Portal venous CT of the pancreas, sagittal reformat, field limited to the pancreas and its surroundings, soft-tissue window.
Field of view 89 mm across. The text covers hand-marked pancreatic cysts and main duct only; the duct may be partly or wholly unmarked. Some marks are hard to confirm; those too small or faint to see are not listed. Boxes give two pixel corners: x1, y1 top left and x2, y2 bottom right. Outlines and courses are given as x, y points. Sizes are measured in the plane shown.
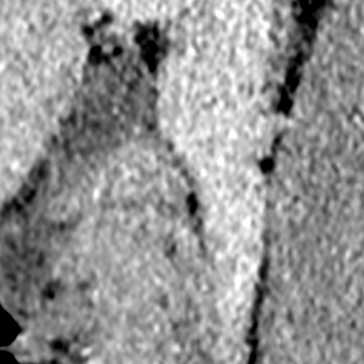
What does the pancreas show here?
This plane shows a cystic lesion in the pancreas, about 5 mm. Position of the cyst: (171, 251).